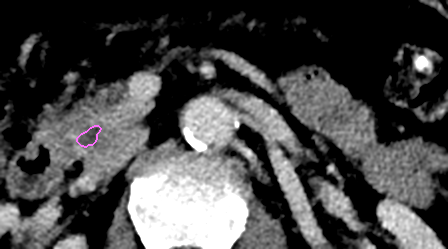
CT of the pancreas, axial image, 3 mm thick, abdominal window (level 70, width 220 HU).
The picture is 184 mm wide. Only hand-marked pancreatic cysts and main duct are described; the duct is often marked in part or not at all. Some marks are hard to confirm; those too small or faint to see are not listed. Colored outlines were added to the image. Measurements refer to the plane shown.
- Outlines: The pink outline marks the main pancreatic duct.
- Cysts: No pancreatic cyst is seen on this slice.
- Main duct: The main pancreatic duct is cut across, about 5 mm wide.
- Impression: Main pancreatic duct up to about 5 mm in this view.